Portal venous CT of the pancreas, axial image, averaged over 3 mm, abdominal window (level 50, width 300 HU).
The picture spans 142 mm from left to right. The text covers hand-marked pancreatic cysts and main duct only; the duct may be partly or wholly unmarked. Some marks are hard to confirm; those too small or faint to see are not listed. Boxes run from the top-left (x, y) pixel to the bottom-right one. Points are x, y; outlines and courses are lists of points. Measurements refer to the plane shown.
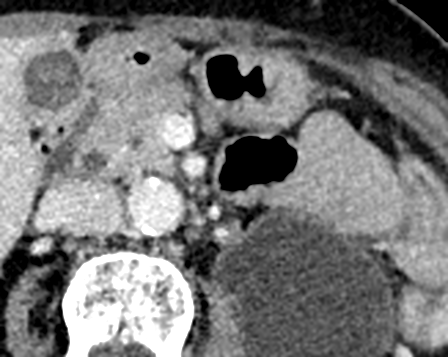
No pancreatic cyst is seen on this slice. The main pancreatic duct is cut across, about 4 mm in diameter. Main duct at (136, 141).